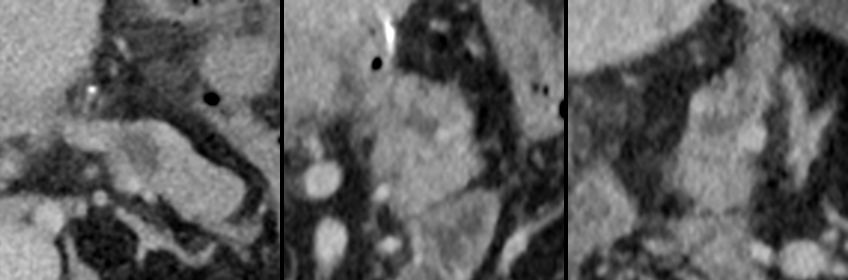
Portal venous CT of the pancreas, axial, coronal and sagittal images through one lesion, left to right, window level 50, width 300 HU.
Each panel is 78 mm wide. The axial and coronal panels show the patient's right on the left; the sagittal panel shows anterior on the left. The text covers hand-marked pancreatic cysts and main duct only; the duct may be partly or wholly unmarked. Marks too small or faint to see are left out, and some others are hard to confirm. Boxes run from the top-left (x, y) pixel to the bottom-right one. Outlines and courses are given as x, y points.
Description: The three planes cross in a pancreatic cyst. On these planes it measures about 12 mm transverse, 14 mm anteroposterior and 11 mm craniocaudal. It extends beyond these planes, to about 20 mm at its longest. Its attenuation is about 25 HU; the surrounding tissue measures about 70 HU. The main duct can be seen on the sagittal panel, about 2 mm wide. Outline of the cyst on the axial panel: 127,134 144,134 157,148 157,167 153,172 139,171 129,161 124,150 117,145 114,138. The edge of the cyst on the coronal panel runs through 413,103 422,112 430,115 436,121 436,140 433,143 426,142 413,131 402,126 402,122. Outline of the cyst on the sagittal panel: 745,107 750,109 750,113 748,117 734,127 732,131 733,139 724,135 718,138 711,138 703,133 701,126 704,119 715,110 723,113 731,113.
Conclusion: Pancreatic cyst, up to 20 mm.